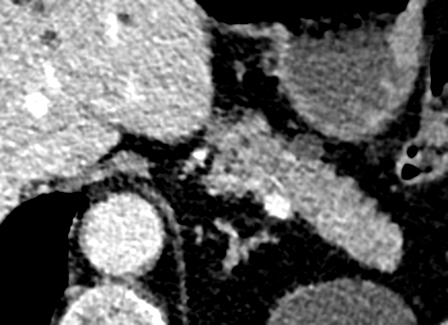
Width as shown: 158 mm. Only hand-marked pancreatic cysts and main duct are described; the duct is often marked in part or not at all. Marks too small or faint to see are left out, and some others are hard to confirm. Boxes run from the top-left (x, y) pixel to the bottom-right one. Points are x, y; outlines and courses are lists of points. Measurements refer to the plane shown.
Abdominal CT, portal venous phase, axial slice, field limited to the pancreas and its surroundings, abdominal window (level 50, width 300 HU).
A cyst is seen in the pancreas; it measures about 12 x 10 mm here. Its attenuation is about 5 HU. It lies about 6 mm from the main duct. The main duct crosses this plane, about 2 mm in diameter. Cyst at (291, 135) to (322, 160). Main duct at (275, 164).